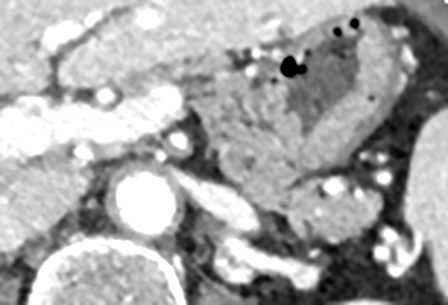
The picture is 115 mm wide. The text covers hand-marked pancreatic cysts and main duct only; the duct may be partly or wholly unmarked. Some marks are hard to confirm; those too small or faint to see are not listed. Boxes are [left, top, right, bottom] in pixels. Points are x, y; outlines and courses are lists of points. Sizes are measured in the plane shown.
Portal venous phase CT of the upper abdomen, axial image, soft-tissue window.
- Cysts: No pancreatic cyst is seen on this slice.
- Main duct: The main pancreatic duct meets this plane in two places, about 3 mm wide.
- Position: The first duct segment runs through 184,80 206,78. Course of the second duct segment: 234,94 247,123.
- Impression: Main duct up to about 3 mm wide where seen.